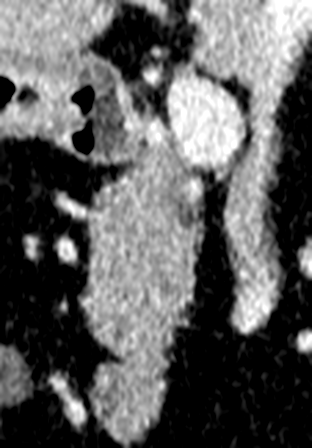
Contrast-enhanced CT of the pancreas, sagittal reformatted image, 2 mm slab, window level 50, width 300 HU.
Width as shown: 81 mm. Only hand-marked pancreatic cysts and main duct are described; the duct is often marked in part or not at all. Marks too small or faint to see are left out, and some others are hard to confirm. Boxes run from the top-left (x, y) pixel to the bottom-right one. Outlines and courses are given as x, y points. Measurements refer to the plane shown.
Findings: This plane shows a cystic lesion in the pancreas, about 5 mm. Cyst at (175, 200) to (192, 218).
Impression: Cystic lesion in the pancreas.